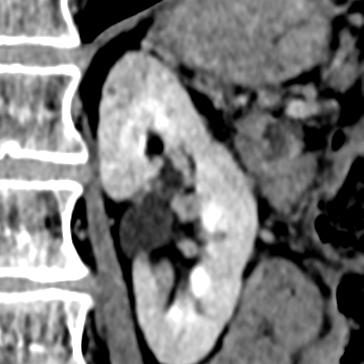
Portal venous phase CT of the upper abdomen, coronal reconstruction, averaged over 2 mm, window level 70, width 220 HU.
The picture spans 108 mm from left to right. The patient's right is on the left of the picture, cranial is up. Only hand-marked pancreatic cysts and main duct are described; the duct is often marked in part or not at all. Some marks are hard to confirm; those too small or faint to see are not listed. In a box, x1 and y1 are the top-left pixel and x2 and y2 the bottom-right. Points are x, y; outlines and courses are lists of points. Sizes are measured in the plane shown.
On this image: A cyst is seen in the pancreas; it measures about 11 by 5 mm here. Cyst at x1=267 y1=125 x2=287 y2=158.
IMPRESSION: Pancreatic cyst.